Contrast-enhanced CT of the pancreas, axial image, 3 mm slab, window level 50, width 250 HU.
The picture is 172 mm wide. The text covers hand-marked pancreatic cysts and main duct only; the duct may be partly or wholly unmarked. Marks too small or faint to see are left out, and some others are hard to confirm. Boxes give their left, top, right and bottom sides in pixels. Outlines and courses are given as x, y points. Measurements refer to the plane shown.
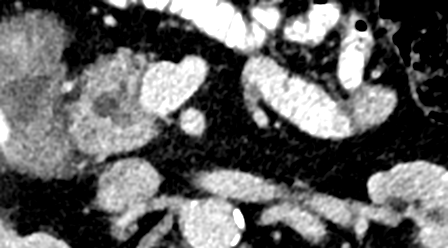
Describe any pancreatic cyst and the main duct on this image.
Pancreatic cyst, about 11 x 9 mm in this plane. It measures about 15 HU. The main pancreatic duct is cut across, about 2 mm in caliber. Cyst: left=92, top=94, right=118, bottom=117. Position of the main duct: (123, 87).